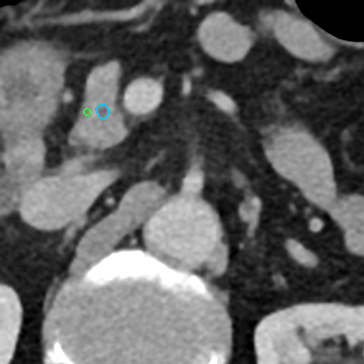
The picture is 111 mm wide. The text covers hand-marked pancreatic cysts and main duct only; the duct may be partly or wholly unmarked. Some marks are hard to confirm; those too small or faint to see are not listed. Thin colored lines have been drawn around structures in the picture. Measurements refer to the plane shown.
CT of the pancreas, transverse slice, 3 mm slab, window level 40, width 350 HU.
The green outline marks a pancreatic cyst. The blue outline marks the main pancreatic duct. The main duct crosses this plane, about 3 mm in diameter.